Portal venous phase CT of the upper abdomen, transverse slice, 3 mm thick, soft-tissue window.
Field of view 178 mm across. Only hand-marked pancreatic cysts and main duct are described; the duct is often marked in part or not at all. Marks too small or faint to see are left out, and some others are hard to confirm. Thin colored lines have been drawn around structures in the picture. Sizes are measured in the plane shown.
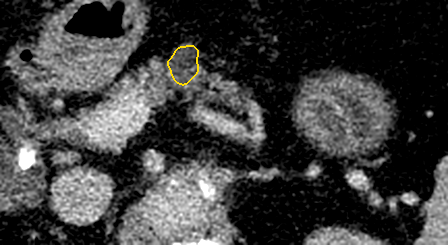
The yellow outline marks a pancreatic cyst. There is a pancreatic cyst, measuring about 15 by 12 mm on this slice. Its attenuation is about 5 HU.